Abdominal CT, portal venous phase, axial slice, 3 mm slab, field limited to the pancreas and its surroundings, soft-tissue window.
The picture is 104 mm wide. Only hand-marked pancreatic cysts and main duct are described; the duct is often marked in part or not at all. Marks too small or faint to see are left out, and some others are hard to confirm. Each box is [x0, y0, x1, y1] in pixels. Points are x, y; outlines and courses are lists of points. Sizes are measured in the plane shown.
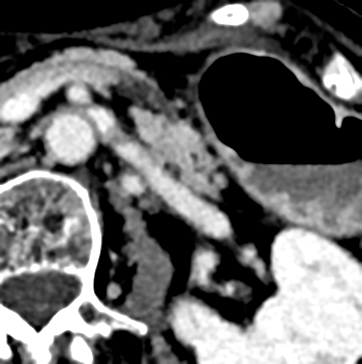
There is a pancreatic cystic lesion, measuring about 12 by 7 mm on this slice. It measures about 10 HU. It comes within 1 mm of the main duct here. The main pancreatic duct meets this plane in two places, about 3 mm in caliber. Outline of the cyst: 120,75 136,77 149,86 150,93 147,104 142,105 133,102 116,91 116,84. The first duct segment runs through 75,62 112,69. Course of the second duct segment: 158,98 169,115.